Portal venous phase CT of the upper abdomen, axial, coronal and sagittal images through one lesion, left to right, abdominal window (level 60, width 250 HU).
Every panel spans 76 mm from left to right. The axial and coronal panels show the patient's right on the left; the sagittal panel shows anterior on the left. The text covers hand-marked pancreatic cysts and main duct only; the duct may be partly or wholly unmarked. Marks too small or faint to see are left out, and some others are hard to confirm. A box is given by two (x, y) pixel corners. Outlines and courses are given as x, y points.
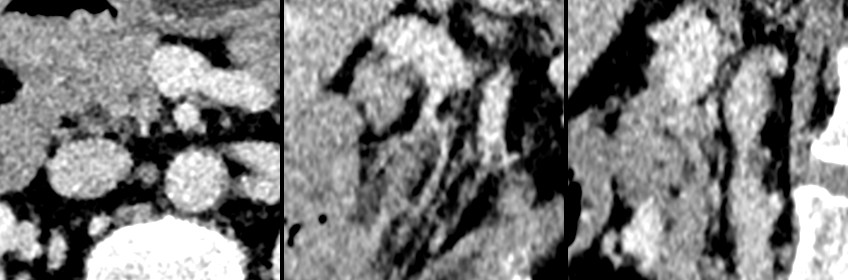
{"lesion": "Pancreatic cyst, seen in three planes. Here it spans about 6 mm from side to side, 7 mm from front to back and 6 mm from top to bottom.", "main duct": "The main duct can be seen on the sagittal panel, about 4 mm in caliber. At its closest the lesion is about 4 mm from the main duct.", "position": "Cyst on the axial panel: (117, 116)-(138, 139). Position of the cyst on the coronal panel: (417, 140)-(438, 160). Cyst on the sagittal panel: (701, 138)-(724, 159).", "impression": "Pancreatic cyst, up to 7 mm."}